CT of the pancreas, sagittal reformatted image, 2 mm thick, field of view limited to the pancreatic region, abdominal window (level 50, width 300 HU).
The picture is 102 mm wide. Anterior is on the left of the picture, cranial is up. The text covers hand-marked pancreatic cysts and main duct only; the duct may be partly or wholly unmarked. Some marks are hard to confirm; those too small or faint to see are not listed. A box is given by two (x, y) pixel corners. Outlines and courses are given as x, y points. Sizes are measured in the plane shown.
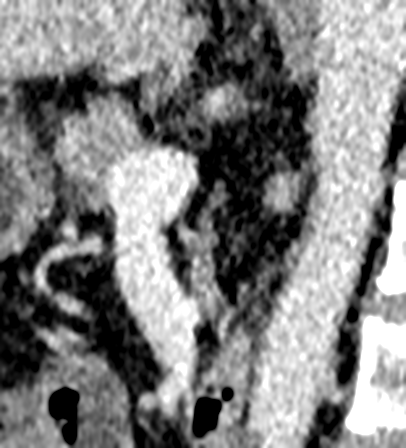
- Cysts: Pancreatic cystic lesion, about 8 x 7 mm in this plane.
- Measurements: It measures about 10 HU.
- Position: Cyst at (61, 185)-(92, 209).
- Impression: Pancreatic cystic lesion.